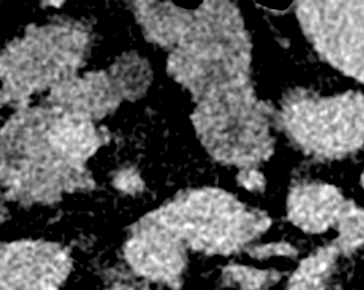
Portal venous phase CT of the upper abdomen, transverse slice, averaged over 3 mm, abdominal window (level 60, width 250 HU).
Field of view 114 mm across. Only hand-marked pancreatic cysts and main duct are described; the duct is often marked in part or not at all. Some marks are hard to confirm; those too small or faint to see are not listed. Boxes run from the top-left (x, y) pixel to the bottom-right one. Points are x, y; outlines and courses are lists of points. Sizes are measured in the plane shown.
A cystic lesion is seen in the pancreas; it measures about 14 x 13 mm here. Its attenuation is about 0 HU. The edge of the cyst runs through 128,53 136,54 142,58 148,65 149,73 147,85 139,94 132,97 118,91 113,86 110,78 112,69 118,57.